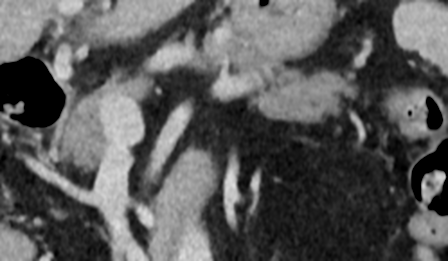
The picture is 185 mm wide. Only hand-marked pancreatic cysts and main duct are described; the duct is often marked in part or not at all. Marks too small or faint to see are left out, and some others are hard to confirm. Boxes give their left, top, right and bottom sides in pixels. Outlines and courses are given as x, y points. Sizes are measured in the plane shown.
Portal venous phase CT of the upper abdomen, coronal reformatted image, averaged over 2 mm, window level 40, width 350 HU.
This plane shows a cyst in the pancreas, about 4 mm. Cyst at (118, 71).